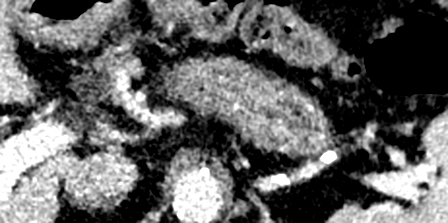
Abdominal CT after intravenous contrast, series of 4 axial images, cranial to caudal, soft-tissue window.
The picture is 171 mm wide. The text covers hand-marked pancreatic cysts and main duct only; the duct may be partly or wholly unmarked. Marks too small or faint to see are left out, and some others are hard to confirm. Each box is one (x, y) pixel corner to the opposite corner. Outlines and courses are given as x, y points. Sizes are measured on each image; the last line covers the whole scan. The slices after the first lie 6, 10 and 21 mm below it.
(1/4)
Pancreatic cystic lesion, about 1.5 x 1.2 cm in this plane. It measures about 5 HU. Position of the cyst: (70, 69) to (108, 100).
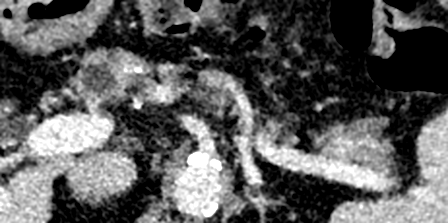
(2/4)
A cystic lesion is seen in the pancreas; it measures about 13 x 12 mm here. Cyst: (83, 63) to (115, 95).
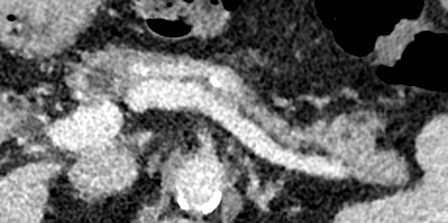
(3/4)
There are two pancreatic cystic lesions in view. They are listed from left to right on the picture. The first is about 1.2 x 1.0 cm. The second is about 5 mm. The first measures about 20 HU. First cyst: (85, 65) to (115, 93). Position of the second cyst: (346, 136).
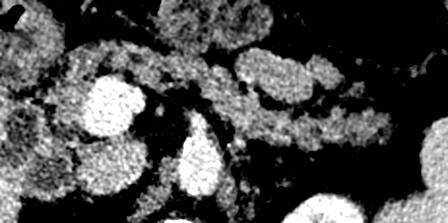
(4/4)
There is a pancreatic cystic lesion, measuring about 5 mm on this slice. Cyst at (315, 131).
Conclusion: Three cystic lesions of the pancreas, the largest 22 mm.